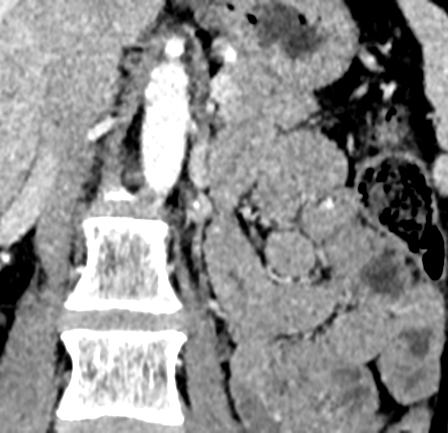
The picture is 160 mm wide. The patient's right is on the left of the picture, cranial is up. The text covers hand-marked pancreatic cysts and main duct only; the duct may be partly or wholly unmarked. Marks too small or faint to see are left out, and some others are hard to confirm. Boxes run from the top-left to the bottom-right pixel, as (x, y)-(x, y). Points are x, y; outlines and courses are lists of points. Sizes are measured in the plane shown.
Contrast-enhanced CT of the pancreas, coronal reformatted image, abdominal window (level 50, width 250 HU).
On this image: This plane does not pass through a cyst. The main duct crosses this plane, about 3 mm in caliber. Main duct at (272, 92).
Conclusion: Main pancreatic duct up to about 3 mm in this view.